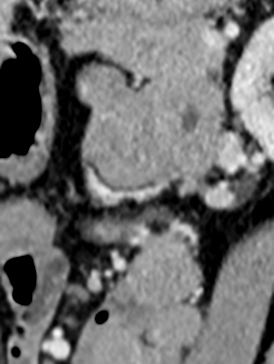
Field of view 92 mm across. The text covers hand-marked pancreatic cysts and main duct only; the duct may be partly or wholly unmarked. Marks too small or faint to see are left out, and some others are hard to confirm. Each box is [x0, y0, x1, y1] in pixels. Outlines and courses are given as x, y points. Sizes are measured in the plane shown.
Portal venous phase CT of the upper abdomen, sagittal reformat, averaged over 2 mm, window level 50, width 300 HU.
FINDINGS: There are two pancreatic cysts in view. They are listed from left to right on the picture. The first measures about 8 x 5 mm. The second is about 5 mm. The main duct crosses this plane, about 3 mm in caliber. Position of the first cyst: [182, 106, 197, 130]. Second cyst at [207, 68, 218, 82]. Main duct: (148, 47).
Impression: Two pancreatic cysts in this view. Main duct up to about 3 mm wide where seen.